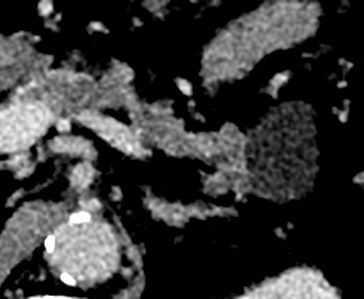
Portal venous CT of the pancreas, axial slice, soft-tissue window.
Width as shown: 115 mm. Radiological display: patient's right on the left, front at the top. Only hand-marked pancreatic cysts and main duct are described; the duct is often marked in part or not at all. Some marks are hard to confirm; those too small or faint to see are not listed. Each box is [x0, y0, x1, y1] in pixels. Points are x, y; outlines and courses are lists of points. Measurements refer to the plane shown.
There is a pancreatic cystic lesion, measuring about 3.4 x 2.4 cm on this slice. It measures about 0 HU. Position of the cyst: [245, 100, 320, 203].